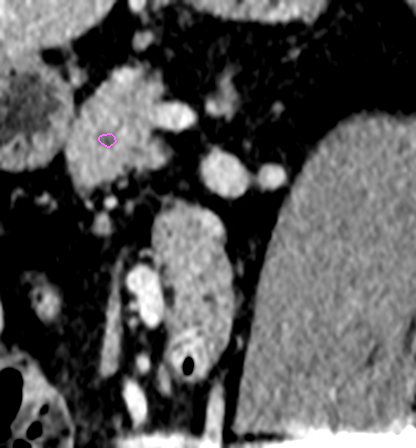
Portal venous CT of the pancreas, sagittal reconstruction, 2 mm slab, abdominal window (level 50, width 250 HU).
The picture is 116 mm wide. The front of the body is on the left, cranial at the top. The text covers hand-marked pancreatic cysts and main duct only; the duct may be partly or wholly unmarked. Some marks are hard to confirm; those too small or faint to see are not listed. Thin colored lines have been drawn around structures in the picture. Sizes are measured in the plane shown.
The structure outlined in pink is the main pancreatic duct. No pancreatic cyst is seen on this plane. The main duct crosses this plane, about 3 mm in caliber.